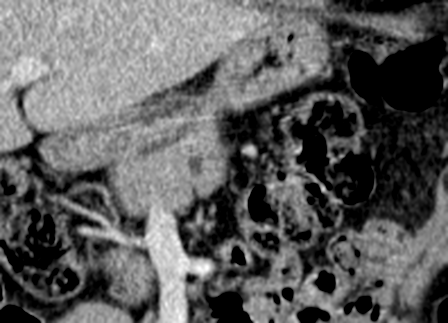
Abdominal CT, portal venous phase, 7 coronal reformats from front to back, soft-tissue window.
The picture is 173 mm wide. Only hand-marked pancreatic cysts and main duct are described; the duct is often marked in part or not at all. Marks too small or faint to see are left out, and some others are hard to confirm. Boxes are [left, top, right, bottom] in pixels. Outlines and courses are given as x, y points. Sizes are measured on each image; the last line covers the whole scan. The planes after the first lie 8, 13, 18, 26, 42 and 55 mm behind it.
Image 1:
A cystic lesion is seen in the pancreas; it measures about 8 by 6 mm here. A 25 mm stretch of the main pancreatic duct lies in the plane, about 3 mm wide. Cyst: [188, 156, 201, 174]. Course of the main duct: 141,152 167,141 185,129.
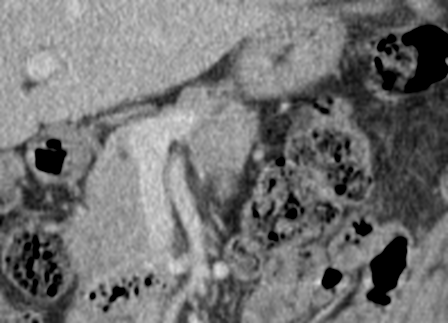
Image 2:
This plane does not pass through a cyst. The main pancreatic duct meets this plane in two places, about 3 mm in caliber. First duct segment: (123, 155). Second duct segment at (219, 109).
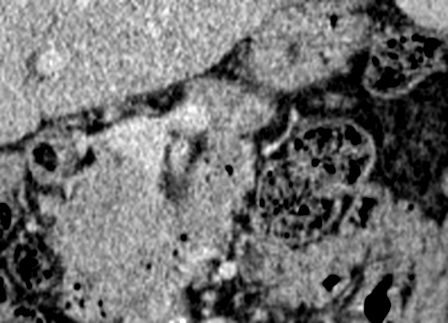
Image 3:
This plane does not pass through a cyst. The main pancreatic duct is cut across, about 3 mm wide. Main duct: (118, 160).
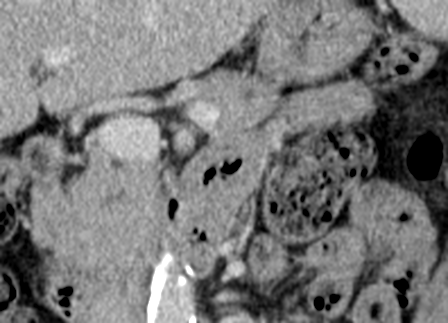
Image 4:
No pancreatic cyst is seen on this plane. The main duct is cut in two separate segments on this plane, about 3 mm wide. Position of the first duct segment: (115, 163). Position of the second duct segment: (249, 94).
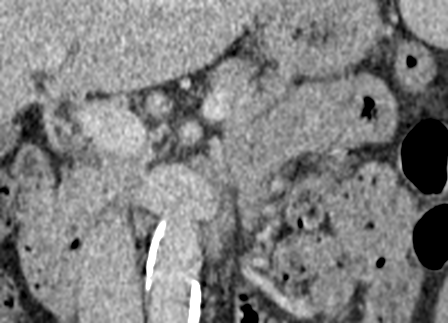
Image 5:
No pancreatic cyst is seen on this plane. The main pancreatic duct is cut across, about 2 mm wide. Position of the main duct: (260, 88).
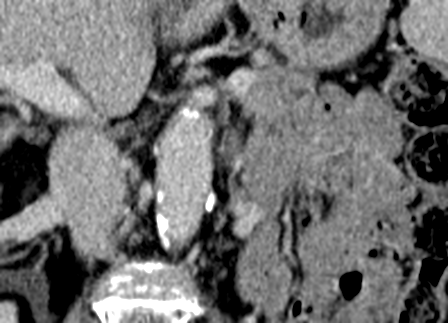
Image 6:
No pancreatic cyst is seen on this plane. The main duct crosses this plane, about 2 mm in diameter. Main duct at (281, 80).
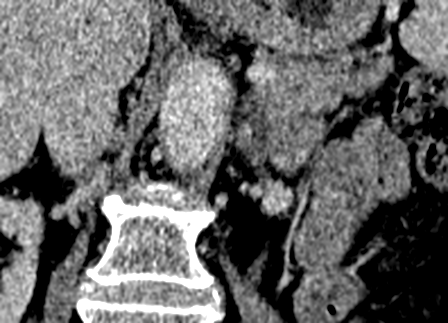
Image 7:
No pancreatic cyst is seen on this plane. The main duct crosses this plane, about 2 mm wide. Main duct: (297, 87).
Conclusion: One cystic lesion in the pancreas, 9 mm. Main pancreatic duct up to about 3 mm.